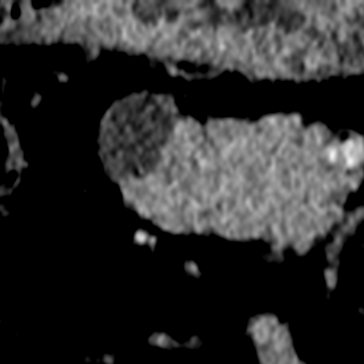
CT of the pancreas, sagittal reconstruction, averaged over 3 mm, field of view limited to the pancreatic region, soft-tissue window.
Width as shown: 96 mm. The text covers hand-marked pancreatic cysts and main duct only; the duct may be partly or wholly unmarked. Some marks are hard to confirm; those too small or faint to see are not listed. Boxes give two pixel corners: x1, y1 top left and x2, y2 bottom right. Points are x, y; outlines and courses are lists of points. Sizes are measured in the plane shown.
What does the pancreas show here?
There is a pancreatic cyst, measuring about 25 x 18 mm on this plane. It measures about 5 HU. Outline of the cyst: 143,91 152,95 164,95 171,99 171,107 176,118 172,137 161,149 159,160 146,175 126,177 110,169 99,156 100,139 107,128 109,115 117,102 131,94.